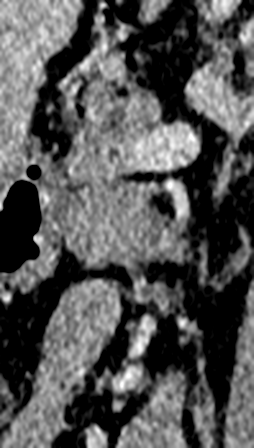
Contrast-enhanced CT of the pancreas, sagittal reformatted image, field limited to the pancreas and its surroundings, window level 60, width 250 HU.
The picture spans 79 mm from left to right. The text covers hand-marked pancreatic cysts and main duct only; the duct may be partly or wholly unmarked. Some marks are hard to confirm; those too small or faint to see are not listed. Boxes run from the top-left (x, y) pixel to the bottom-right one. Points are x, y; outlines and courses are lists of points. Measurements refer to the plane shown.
This plane shows a cystic lesion in the pancreas, about 5 mm. Cyst at (115, 84) to (127, 99).